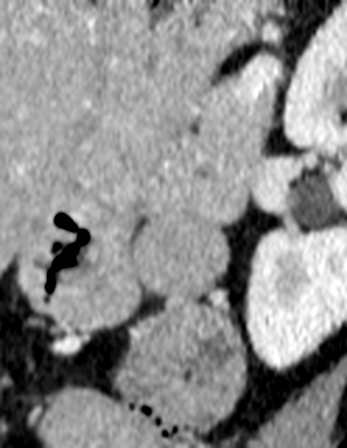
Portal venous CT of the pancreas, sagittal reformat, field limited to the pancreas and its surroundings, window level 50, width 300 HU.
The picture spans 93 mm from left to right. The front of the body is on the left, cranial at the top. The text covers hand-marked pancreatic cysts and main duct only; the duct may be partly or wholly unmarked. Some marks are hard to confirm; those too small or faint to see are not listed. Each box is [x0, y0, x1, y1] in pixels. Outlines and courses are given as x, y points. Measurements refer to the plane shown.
FINDINGS: This plane does not pass through a cyst. The main duct crosses this plane, about 3 mm in caliber. Main duct at (204, 173).
Summary: Main duct up to about 3 mm wide where seen.